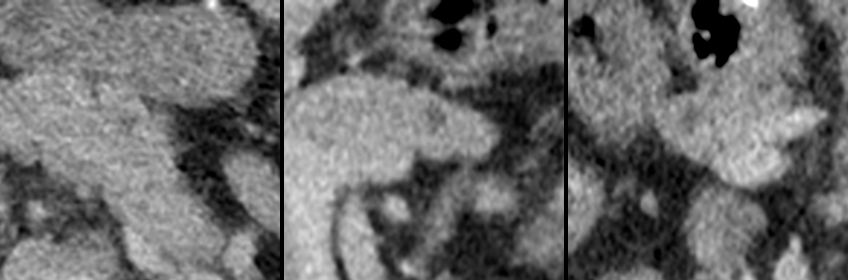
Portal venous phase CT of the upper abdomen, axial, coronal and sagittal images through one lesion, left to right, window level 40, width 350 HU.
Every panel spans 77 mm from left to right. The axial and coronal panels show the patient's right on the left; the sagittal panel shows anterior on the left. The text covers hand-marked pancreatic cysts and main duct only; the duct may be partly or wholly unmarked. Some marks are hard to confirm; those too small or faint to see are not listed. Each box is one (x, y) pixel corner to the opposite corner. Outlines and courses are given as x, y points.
The three planes cross in a pancreatic cyst. Here it spans about 5 mm from side to side, 5 mm from front to back and 8 mm from top to bottom. Cyst on the axial panel: (128, 123). Cyst on the coronal panel: (427, 105) to (445, 132). Cyst on the sagittal panel: (681, 104) to (697, 133).